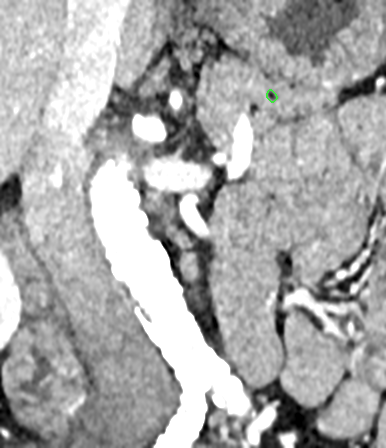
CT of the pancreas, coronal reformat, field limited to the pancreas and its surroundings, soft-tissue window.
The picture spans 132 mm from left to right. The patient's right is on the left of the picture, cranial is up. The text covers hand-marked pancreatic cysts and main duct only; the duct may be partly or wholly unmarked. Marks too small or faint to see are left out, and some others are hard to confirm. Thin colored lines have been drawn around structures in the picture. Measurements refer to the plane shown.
On this image: The structure outlined in green is a cystic lesion of the pancreas. This plane shows a cyst in the pancreas, about 4 mm.
Impression: 4 mm cyst in the pancreas.